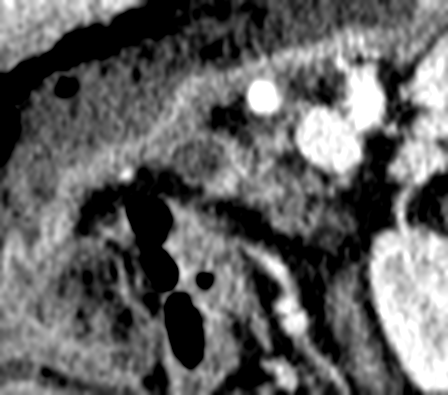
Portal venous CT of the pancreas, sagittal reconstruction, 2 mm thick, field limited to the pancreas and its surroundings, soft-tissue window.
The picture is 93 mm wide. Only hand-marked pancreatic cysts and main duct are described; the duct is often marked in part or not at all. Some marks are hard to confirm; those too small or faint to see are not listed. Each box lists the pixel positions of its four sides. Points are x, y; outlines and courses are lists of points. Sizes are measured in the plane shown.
{"cysts": "This plane shows a cyst in the pancreas, about 12 x 9 mm.", "measurements": "It measures about 5 HU.", "position": "Position of the cyst: left=172, top=138, right=228, bottom=182.", "impression": "Cyst in the pancreas."}